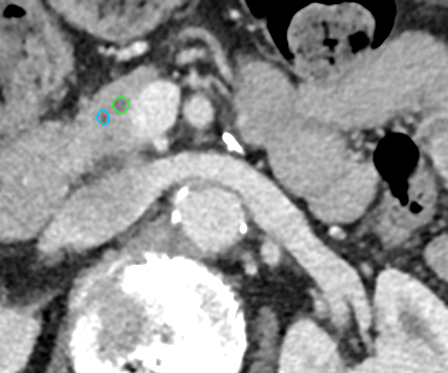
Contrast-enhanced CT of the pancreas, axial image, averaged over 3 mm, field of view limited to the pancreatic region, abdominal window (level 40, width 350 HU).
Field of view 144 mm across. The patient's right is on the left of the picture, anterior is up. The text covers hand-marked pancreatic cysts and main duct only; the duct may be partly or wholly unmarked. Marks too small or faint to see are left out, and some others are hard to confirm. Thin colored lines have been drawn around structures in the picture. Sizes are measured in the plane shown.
Findings: The structure outlined in green is a cystic lesion of the pancreas. The structure outlined in blue is the main pancreatic duct. There is a pancreatic cystic lesion, measuring about 5 mm on this slice. The main pancreatic duct is cut across, about 3 mm in diameter.
Impression: Cystic lesion in the pancreas. Main pancreatic duct up to about 3 mm in this view.